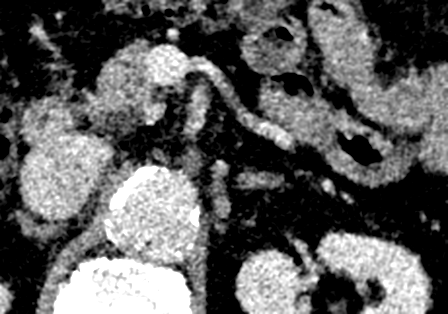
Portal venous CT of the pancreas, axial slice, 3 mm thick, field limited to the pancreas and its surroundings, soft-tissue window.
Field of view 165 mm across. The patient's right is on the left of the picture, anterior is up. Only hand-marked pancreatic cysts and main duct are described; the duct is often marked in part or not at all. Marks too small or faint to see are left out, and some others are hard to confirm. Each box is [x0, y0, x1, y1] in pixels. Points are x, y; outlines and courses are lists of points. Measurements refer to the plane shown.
- Cysts: A cyst is seen in the pancreas; it measures about 9 by 7 mm here.
- Position: The edge of the cyst runs through 129,107 132,107 140,112 143,117 141,121 131,126 127,125 121,113.
- Impression: Pancreatic cyst.